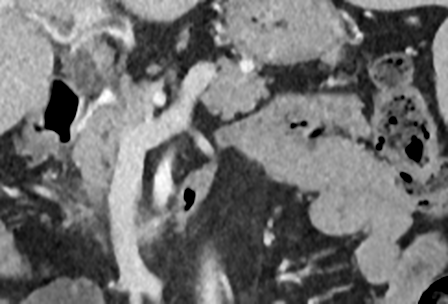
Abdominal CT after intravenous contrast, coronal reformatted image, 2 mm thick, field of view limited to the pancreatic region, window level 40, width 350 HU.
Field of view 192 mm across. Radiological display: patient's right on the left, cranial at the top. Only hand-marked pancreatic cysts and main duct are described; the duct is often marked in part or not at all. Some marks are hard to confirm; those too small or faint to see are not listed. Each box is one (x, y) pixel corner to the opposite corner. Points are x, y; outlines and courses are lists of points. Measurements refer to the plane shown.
- Cysts: This plane does not pass through a cyst.
- Main duct: The main pancreatic duct is cut across, about 3 mm wide.
- Position: Position of the main duct: (105, 135).
- Impression: Main duct up to about 3 mm wide where seen.